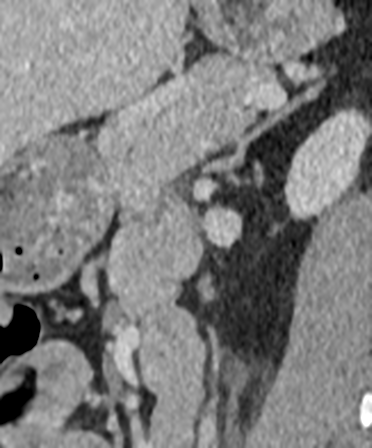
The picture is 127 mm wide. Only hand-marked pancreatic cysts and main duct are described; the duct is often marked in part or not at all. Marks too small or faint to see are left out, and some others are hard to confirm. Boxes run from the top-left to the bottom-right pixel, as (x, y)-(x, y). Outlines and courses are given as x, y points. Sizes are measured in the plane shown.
Portal venous CT of the pancreas, sagittal reformat, field of view limited to the pancreatic region, window level 40, width 350 HU.
No pancreatic cyst is seen on this plane. The main pancreatic duct is cut across, about 2 mm in diameter. Main duct at (130, 150).